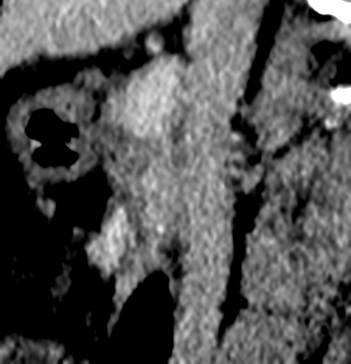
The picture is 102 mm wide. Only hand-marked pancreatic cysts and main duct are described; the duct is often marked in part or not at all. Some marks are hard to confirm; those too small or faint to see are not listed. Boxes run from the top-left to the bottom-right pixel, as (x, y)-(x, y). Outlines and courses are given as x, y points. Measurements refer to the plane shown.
CT of the pancreas, sagittal reformatted image, field limited to the pancreas and its surroundings, soft-tissue window.
{"cysts": "A cystic lesion is seen in the pancreas; it measures about 5 mm here.", "main duct": "The main duct crosses this plane, about 2 mm in caliber.", "position": "Position of the cyst: (140, 239). Main duct at (122, 137).", "impression": "5 mm cystic lesion in the pancreas. Main duct up to about 2 mm wide where seen."}